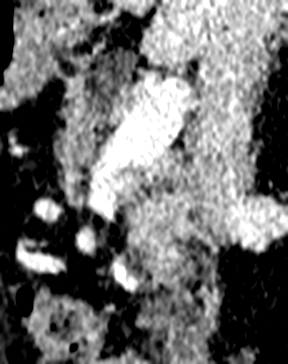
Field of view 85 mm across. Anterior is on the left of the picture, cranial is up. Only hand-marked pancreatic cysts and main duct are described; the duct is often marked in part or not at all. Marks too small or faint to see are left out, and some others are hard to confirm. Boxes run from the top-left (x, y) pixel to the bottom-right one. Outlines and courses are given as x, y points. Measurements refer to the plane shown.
Abdominal CT after intravenous contrast, sagittal reformat, field of view limited to the pancreatic region, soft-tissue window.
FINDINGS: Pancreatic cyst, about 2.1 x 1.2 cm in this plane. Its attenuation is about 10 HU. Outline of the cyst: 120,50 132,52 136,56 136,62 125,72 129,79 121,86 113,99 111,111 106,115 100,114 91,109 85,99 83,87 86,72 96,62 97,55.
Summary: 21 mm cyst in the pancreas.